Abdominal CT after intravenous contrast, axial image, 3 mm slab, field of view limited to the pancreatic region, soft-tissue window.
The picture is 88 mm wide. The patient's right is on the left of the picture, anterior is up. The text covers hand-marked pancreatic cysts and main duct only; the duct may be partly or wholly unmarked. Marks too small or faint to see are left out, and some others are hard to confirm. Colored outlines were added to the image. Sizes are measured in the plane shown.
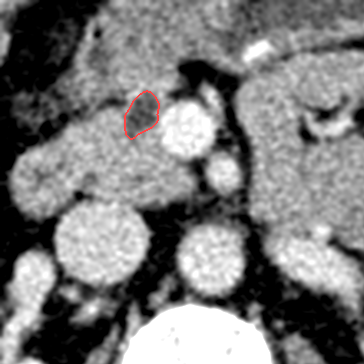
The red outline marks a pancreatic cyst. A cystic lesion is seen in the pancreas; it measures about 12 by 7 mm here. It measures about -5 HU.